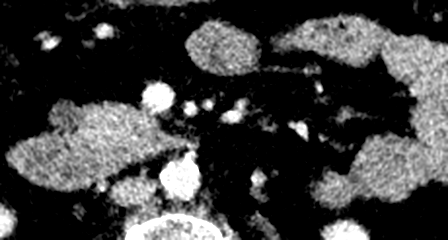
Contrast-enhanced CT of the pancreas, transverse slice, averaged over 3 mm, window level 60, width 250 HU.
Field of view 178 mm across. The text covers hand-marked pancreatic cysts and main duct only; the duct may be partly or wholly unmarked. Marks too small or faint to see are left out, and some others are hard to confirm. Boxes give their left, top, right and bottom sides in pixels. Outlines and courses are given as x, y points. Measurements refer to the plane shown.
On this image: A cyst is seen in the pancreas; it measures about 12 by 9 mm here. Its attenuation is about 30 HU. Cyst at left=54, top=103, right=80, bottom=130.
Impression: 12 mm cyst in the pancreas.